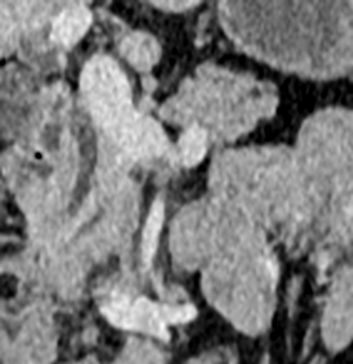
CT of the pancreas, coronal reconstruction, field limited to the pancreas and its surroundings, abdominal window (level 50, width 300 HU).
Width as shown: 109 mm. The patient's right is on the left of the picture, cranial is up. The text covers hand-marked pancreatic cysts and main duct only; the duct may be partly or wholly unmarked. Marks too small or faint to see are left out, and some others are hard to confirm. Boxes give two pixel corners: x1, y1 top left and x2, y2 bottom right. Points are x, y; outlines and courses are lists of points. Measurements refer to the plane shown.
Pancreatic cyst, about 4 mm in this plane. The main duct can be followed for about 11 mm on this plane, about 2 mm in caliber. Cyst: (255, 94). The main duct runs through 82,229 101,211.